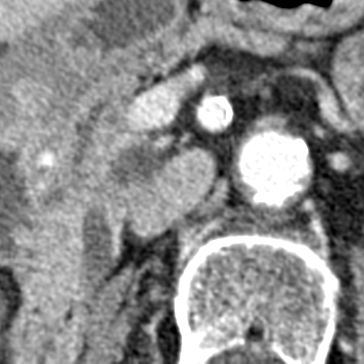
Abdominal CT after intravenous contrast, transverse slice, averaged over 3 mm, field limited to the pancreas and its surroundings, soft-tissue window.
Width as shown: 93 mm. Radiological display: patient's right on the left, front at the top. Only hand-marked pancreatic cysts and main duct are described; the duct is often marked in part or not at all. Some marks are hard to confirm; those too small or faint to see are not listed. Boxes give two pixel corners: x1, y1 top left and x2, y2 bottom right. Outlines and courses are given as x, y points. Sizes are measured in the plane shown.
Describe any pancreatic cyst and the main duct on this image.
A cyst is seen in the pancreas; it measures about 1.4 x 1.0 cm here. The main pancreatic duct runs in this plane for about 20 mm, about 4 mm in diameter. Cyst: x1=113 y1=142 x2=162 y2=184. Course of the main duct: 76,170 84,137 98,107.